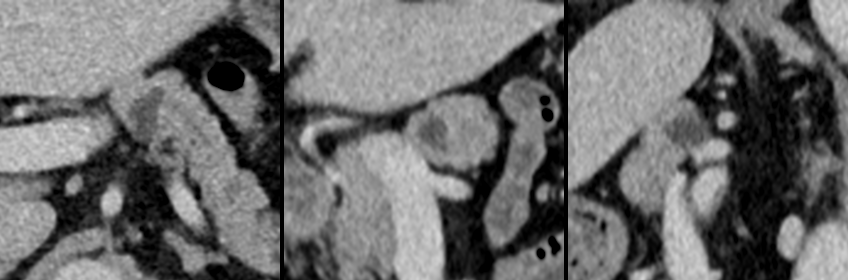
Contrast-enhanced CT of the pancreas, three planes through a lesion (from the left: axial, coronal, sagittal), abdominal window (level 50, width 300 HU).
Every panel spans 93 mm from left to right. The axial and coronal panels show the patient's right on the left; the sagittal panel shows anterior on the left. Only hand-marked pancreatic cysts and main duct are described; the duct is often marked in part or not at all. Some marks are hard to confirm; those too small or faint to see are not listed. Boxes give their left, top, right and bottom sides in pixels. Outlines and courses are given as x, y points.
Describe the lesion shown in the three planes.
Pancreatic cystic lesion, seen in three planes. Dimensions on these planes: 12 (transverse) x 20 (AP) x 13 (craniocaudal) mm. Its attenuation is about 5 HU. The main pancreatic duct is visible on the axial panel, about 3 mm wide. The edge of the cyst on the axial panel runs through (157, 86) (163, 90) (161, 102) (156, 108) (158, 126) (153, 135) (152, 141) (145, 144) (136, 140) (132, 136) (136, 124) (129, 117) (128, 112) (132, 102) (135, 99) (146, 94). The edge of the cyst on the coronal panel runs through (432, 114) (438, 116) (446, 127) (445, 139) (448, 143) (442, 150) (429, 145) (417, 134) (421, 124). The edge of the cyst on the sagittal panel runs through (679, 114) (694, 120) (707, 121) (710, 131) (716, 137) (705, 140) (696, 145) (691, 145) (687, 152) (673, 143) (662, 131) (665, 124) (670, 122).